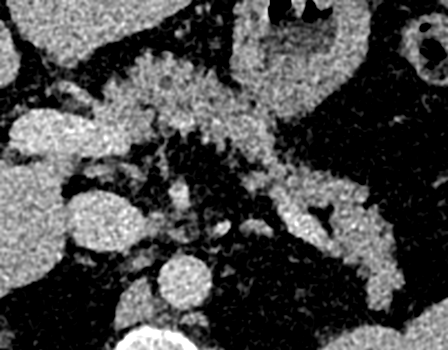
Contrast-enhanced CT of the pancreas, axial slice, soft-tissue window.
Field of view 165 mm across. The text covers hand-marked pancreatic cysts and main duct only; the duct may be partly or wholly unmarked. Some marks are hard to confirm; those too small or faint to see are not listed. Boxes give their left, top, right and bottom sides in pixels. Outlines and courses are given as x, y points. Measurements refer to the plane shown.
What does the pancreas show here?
A cystic lesion is seen in the pancreas; it measures about 6 x 5 mm here. Cyst at left=159, top=75, right=172, bottom=89.